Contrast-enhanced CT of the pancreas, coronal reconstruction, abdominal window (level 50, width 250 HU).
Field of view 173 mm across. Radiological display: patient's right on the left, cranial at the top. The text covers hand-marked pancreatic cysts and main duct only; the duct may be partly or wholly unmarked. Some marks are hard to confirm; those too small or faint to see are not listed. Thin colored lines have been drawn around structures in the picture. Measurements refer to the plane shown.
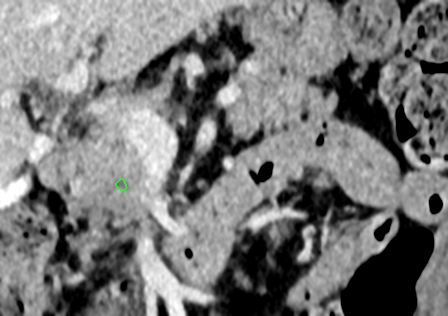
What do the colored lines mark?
The green outline marks a pancreatic cyst. Pancreatic cystic lesion, about 4 mm in this plane.